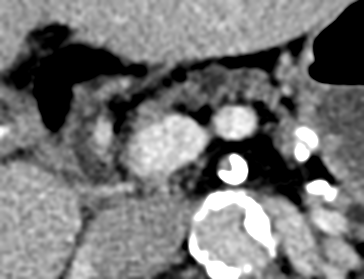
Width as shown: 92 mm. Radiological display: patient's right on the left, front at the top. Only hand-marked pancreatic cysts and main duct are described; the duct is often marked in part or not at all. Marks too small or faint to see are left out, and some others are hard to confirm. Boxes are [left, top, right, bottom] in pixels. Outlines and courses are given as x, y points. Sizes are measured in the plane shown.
Contrast-enhanced CT of the pancreas, axial image, averaged over 3 mm, abdominal window (level 70, width 220 HU).
- Cysts: There is a pancreatic cystic lesion, measuring about 7 by 5 mm on this slice.
- Position: Position of the cyst: [196, 70, 222, 90].
- Impression: Pancreatic cystic lesion.